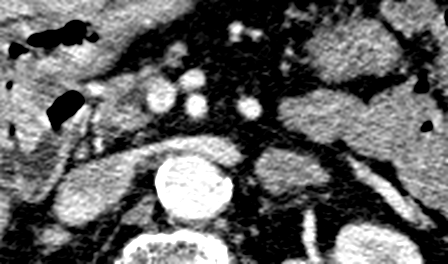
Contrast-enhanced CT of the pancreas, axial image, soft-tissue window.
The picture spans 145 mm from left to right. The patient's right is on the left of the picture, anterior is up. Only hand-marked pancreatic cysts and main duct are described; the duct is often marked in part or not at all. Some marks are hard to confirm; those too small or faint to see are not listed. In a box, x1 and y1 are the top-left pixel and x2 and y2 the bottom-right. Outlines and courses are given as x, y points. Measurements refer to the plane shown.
This slice does not pass through a cyst. The main duct crosses this plane, about 5 mm in caliber. Main duct at (127, 97).